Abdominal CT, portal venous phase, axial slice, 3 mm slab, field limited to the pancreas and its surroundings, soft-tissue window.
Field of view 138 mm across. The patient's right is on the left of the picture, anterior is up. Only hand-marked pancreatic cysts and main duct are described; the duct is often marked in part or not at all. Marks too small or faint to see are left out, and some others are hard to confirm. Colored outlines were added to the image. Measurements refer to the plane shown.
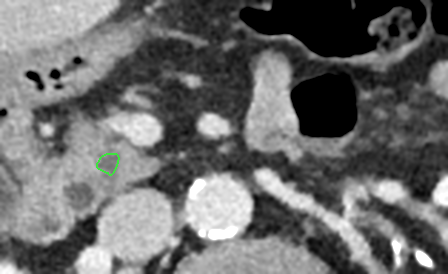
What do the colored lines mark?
The green outline marks a pancreatic cyst. There is a pancreatic cystic lesion, measuring about 7 x 6 mm on this slice.